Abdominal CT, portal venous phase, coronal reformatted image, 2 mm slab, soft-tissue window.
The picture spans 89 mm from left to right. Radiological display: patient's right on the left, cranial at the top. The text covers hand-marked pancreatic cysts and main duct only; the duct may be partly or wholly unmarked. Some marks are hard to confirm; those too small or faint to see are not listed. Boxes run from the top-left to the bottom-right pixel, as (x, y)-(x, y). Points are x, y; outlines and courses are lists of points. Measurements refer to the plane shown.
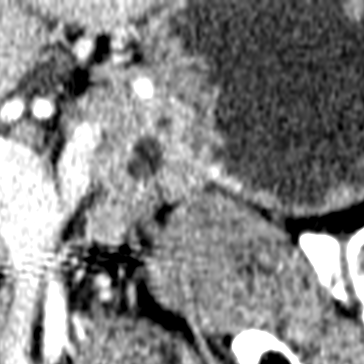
A cystic lesion is seen in the pancreas; it measures about 10 x 7 mm here. It measures about 20 HU. The main duct crosses this plane, about 3 mm in caliber. Cyst: (128, 140)-(160, 180). Position of the main duct: (163, 124).